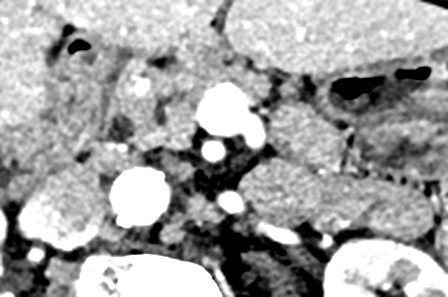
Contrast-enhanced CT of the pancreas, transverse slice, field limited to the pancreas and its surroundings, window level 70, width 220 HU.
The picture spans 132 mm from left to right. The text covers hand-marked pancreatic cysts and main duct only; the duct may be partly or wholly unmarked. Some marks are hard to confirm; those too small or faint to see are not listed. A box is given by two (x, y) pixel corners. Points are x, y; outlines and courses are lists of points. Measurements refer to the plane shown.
No pancreatic cyst is seen on this slice. A 13 mm stretch of the main pancreatic duct lies in the plane, about 4 mm wide. Course of the main duct: (160, 120) (182, 94).